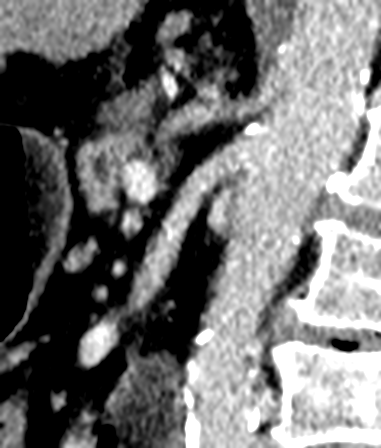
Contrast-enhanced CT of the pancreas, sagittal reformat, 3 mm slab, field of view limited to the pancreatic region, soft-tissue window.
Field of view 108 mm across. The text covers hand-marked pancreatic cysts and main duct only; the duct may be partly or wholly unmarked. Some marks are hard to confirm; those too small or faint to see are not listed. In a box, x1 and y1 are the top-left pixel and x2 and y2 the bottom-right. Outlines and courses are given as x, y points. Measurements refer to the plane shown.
On this image: This plane does not pass through a cyst. The main duct crosses this plane, about 4 mm wide. Main duct at (99, 164).
Conclusion: Main duct up to about 4 mm wide where seen.